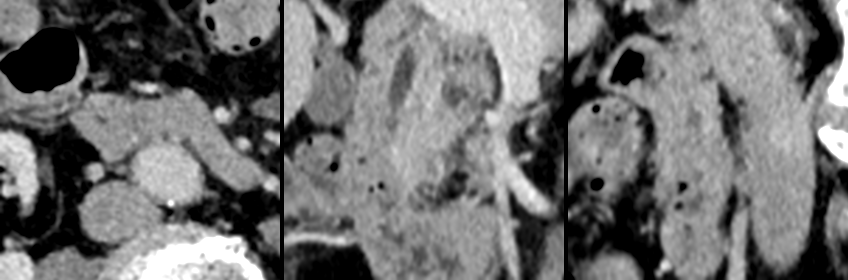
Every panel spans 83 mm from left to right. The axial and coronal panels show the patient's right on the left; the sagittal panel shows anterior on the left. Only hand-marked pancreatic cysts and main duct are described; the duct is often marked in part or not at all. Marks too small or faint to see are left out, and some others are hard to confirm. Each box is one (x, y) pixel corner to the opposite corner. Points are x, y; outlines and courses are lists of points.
CT of the pancreas, axial, coronal and sagittal images through one lesion, left to right, window level 50, width 250 HU.
All three panels show a cystic lesion in the pancreas. Here it spans about 7 mm from side to side, 2 mm from front to back and 6 mm from top to bottom. One further cystic lesion is also in view. Cyst on the axial panel at (101, 120). Outline of the cyst on the coronal panel: 383,224 388,224 390,232 394,236 400,237 401,244 387,237 380,230 379,227. Cyst on the sagittal panel: (687, 228).